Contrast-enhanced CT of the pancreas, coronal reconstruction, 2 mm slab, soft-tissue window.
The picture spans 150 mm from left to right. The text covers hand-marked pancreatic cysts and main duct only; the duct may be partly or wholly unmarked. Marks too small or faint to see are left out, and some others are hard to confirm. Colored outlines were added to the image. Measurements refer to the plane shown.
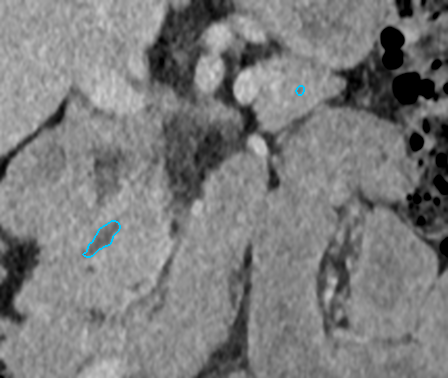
Description: The structure outlined in blue is the main pancreatic duct. This plane does not pass through a cyst. The main pancreatic duct meets this plane in two places, 2 to 4 mm in diameter.
Summary: Main pancreatic duct up to about 4 mm in this view.